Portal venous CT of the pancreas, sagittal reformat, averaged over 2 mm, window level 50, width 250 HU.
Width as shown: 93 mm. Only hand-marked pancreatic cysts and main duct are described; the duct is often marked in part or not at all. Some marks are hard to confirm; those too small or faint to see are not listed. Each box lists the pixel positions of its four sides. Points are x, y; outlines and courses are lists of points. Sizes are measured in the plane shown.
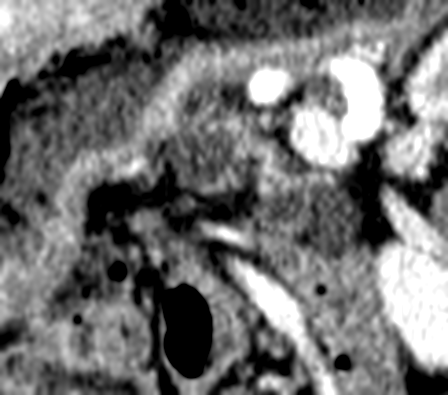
This plane shows two cysts in the pancreas. From left to right on the picture: The first measures about 1.5 x 1.0 cm. The second is about 20 by 13 mm. The attenuation of the first is about 5 HU. The second measures about 5 HU. Position of the first cyst: left=173, top=128, right=234, bottom=187. The edge of the second cyst runs through (317, 188) (338, 188) (356, 204) (358, 227) (344, 249) (325, 250) (319, 246) (315, 234) (319, 219) (315, 213) (307, 210) (280, 212) (268, 205) (279, 197) (305, 198).